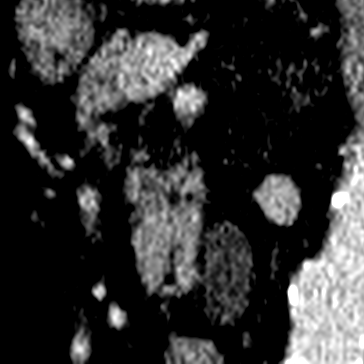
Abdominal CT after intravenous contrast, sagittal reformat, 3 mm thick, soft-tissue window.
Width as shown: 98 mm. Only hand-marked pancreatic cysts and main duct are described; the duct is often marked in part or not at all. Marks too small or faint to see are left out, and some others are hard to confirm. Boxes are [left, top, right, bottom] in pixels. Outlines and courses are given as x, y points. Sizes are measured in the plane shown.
On this image: A cystic lesion is seen in the pancreas; it measures about 3.1 x 1.6 cm here. Its attenuation is about 5 HU. Cyst at [197, 217, 256, 330].
Impression: 31 mm cystic lesion in the pancreas.